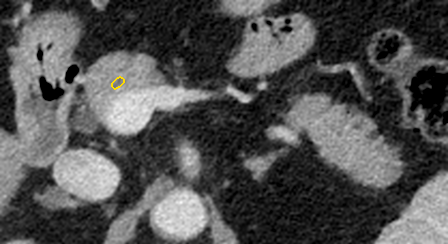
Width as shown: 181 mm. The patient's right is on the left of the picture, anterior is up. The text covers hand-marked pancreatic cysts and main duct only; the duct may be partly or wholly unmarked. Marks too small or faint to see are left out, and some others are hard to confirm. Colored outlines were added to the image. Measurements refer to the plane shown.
CT of the pancreas, axial slice, 3 mm thick, field limited to the pancreas and its surroundings, soft-tissue window.
On this image: The yellow outline marks the main pancreatic duct. No pancreatic cyst is seen on this slice. The main duct crosses this plane, about 3 mm in diameter.
Summary: Main pancreatic duct up to about 3 mm in this view.